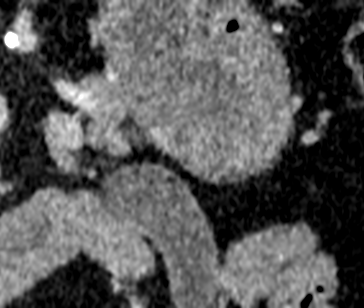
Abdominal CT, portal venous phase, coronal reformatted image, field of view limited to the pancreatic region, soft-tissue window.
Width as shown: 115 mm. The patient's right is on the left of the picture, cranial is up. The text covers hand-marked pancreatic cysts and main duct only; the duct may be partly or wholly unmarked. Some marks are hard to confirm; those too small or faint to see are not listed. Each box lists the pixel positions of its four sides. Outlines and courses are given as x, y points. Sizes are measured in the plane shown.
A cystic lesion is seen in the pancreas; it measures about 4 mm here. Cyst at (125, 126).